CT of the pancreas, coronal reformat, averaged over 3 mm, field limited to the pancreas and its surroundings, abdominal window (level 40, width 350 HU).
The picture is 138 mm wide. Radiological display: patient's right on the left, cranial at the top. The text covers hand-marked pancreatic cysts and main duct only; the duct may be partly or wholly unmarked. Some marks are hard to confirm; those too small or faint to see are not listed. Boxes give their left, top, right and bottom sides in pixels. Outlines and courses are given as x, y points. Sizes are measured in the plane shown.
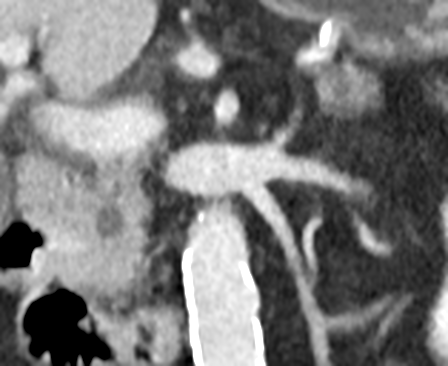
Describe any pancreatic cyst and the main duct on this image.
A cyst is seen in the pancreas; it measures about 10 by 9 mm here. It measures about 35 HU. The main duct crosses this plane, about 3 mm wide. Outline of the cyst: (109, 206) (114, 207) (118, 211) (123, 226) (118, 234) (103, 236) (100, 234) (96, 221) (99, 212). Main duct at (117, 188).